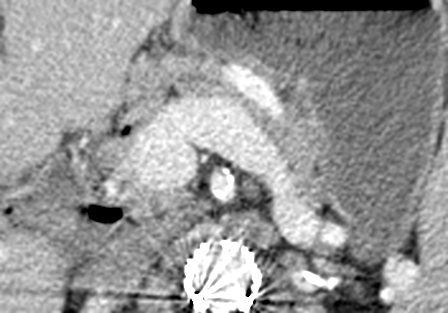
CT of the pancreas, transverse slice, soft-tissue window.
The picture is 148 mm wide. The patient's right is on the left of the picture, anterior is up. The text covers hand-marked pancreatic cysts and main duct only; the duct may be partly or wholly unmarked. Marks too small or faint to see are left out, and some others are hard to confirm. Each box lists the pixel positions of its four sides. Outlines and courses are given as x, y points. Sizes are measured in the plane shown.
- Cysts: There is a pancreatic cystic lesion, measuring about 6 x 3 mm on this slice.
- Position: Position of the cyst: left=188, top=75, right=204, bottom=85.
- Impression: Cystic lesion in the pancreas.